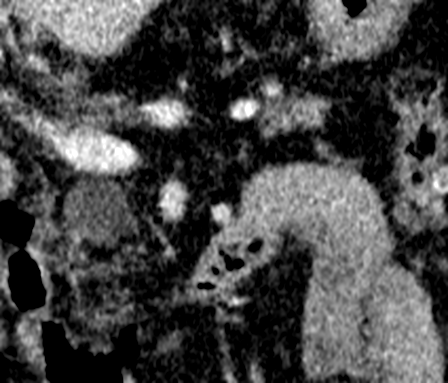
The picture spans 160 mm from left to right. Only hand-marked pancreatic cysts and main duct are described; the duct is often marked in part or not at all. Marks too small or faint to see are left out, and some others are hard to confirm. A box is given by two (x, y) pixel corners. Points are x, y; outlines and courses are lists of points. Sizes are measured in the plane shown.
Portal venous phase CT of the upper abdomen, coronal reformat, 2 mm thick, abdominal window (level 50, width 300 HU).
- Cysts: A cystic lesion is seen in the pancreas; it measures about 28 by 19 mm here.
- Measurements: It measures about 0 HU.
- Position: Cyst at (64, 184)-(140, 244).
- Impression: Pancreatic cystic lesion.